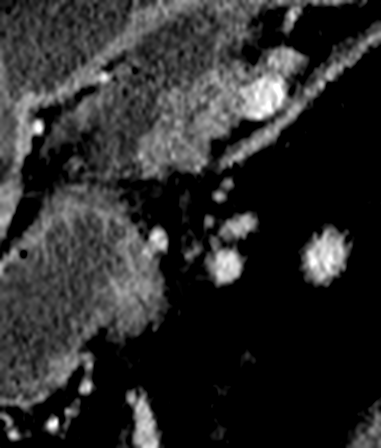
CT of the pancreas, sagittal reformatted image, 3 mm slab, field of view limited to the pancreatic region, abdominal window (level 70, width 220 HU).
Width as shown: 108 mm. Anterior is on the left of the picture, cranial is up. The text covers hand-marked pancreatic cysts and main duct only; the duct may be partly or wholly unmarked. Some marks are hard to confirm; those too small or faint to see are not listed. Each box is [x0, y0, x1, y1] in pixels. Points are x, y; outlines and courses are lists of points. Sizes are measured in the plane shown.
This plane does not pass through a cyst. The main pancreatic duct is cut across, about 4 mm wide. Main duct: (188, 122).